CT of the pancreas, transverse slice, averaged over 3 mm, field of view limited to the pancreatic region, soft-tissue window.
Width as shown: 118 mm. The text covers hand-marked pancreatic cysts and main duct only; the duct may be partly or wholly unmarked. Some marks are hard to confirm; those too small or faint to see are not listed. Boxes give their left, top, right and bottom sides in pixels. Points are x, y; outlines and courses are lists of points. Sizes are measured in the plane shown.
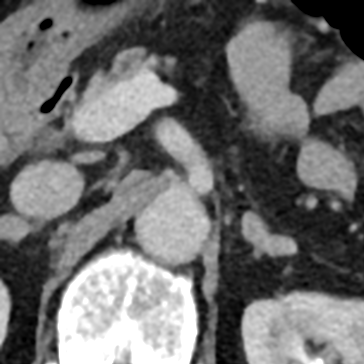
This slice shows a cyst in the pancreas, about 7 x 4 mm. The main pancreatic duct is cut across, about 3 mm in caliber. Cyst at left=119, top=52, right=137, bottom=70. Main duct at (113, 77).